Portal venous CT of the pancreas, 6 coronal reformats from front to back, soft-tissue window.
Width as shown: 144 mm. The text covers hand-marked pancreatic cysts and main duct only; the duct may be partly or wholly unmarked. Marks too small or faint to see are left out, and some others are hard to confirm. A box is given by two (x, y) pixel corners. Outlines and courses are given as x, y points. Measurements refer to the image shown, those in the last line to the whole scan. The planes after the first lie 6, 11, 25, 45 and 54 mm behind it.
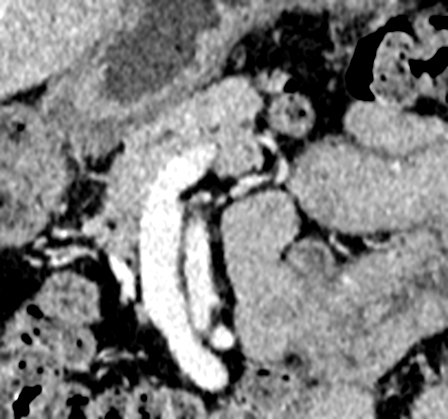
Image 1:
A cystic lesion is seen in the pancreas; it measures about 4 mm here. The main pancreatic duct meets this plane in two places, about 3 mm in diameter. Position of the cyst: (248, 148). Position of the first duct segment: (169, 133). Position of the second duct segment: (245, 124).
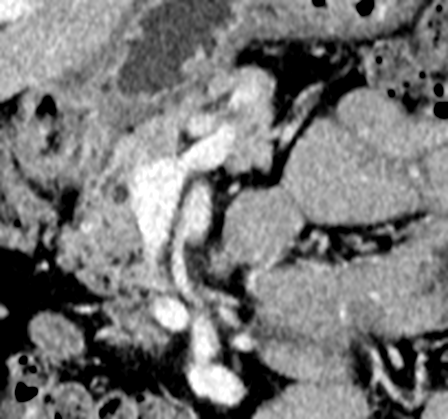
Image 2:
This plane shows a cystic lesion in the pancreas, about 7 x 5 mm. The main pancreatic duct is cut across, about 3 mm in caliber. Cyst at (113, 183)-(128, 204). Main duct: (111, 179).
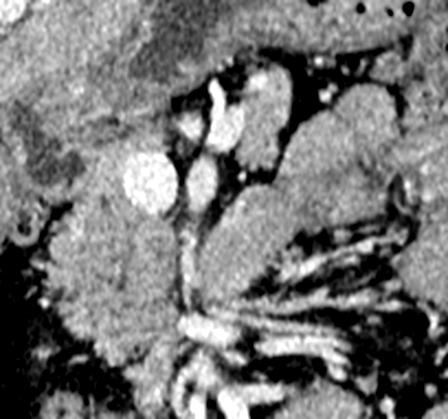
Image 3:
No pancreatic cyst is seen on this plane. The main pancreatic duct is cut across, about 3 mm in diameter. Main duct at (105, 206).
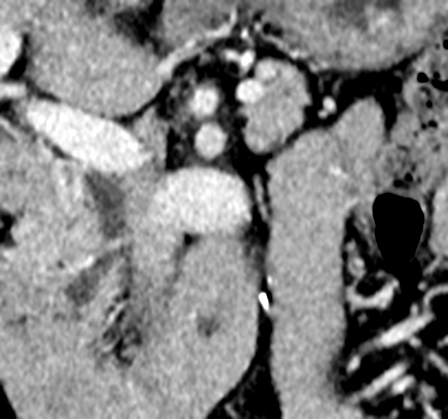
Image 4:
This plane does not pass through a cyst. The main pancreatic duct is cut across, about 3 mm in caliber. Main duct: (286, 94).
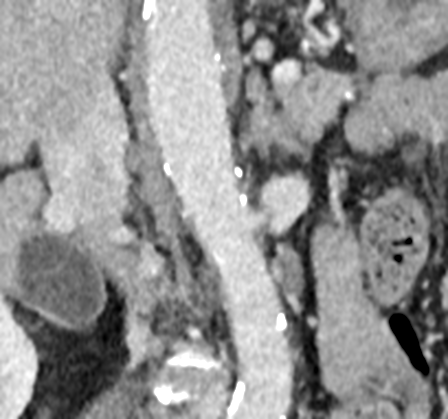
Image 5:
This plane does not pass through a cyst. The main pancreatic duct is cut across, about 2 mm wide. Main duct at (314, 87).
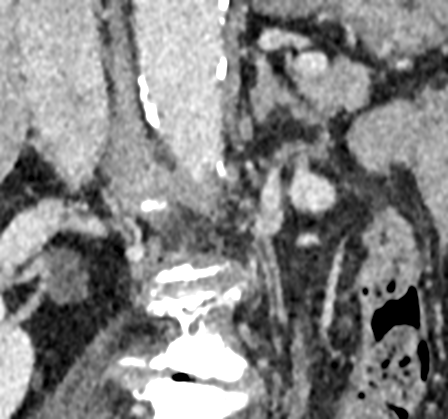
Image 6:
This plane does not pass through a cyst. The main pancreatic duct is cut across, about 2 mm in caliber. Position of the main duct: (343, 85).
IMPRESSION: Two cystic lesions of the pancreas, the largest 7 mm. Main pancreatic duct up to about 3 mm.